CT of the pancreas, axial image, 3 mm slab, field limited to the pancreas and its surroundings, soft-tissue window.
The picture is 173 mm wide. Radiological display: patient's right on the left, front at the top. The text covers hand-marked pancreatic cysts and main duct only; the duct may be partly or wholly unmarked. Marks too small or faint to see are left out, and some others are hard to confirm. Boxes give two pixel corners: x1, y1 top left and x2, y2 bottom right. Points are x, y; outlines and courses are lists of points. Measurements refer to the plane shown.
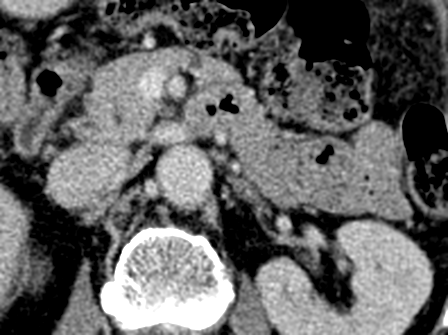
This slice shows a cystic lesion in the pancreas, about 7 x 6 mm. The main pancreatic duct is cut across, about 3 mm in diameter. Position of the cyst: x1=188 y1=52 x2=201 y2=68. Main duct at (117, 117).